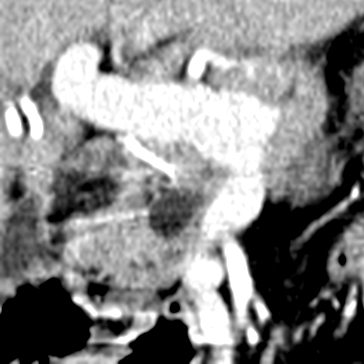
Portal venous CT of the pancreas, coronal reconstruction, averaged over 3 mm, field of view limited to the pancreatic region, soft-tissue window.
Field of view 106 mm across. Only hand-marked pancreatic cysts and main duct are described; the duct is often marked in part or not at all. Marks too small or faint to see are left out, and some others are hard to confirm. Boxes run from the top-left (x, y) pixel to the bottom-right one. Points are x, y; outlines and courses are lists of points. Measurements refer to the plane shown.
Pancreatic cyst, about 18 by 12 mm in this plane. Its attenuation is about 15 HU; the surrounding tissue measures about 100 HU. The main pancreatic duct is cut across, about 2 mm in caliber. Outline of the cyst: 191,192 199,193 202,204 186,222 182,231 171,237 156,235 149,224 150,206 163,197 183,195. Main duct at (289, 94).